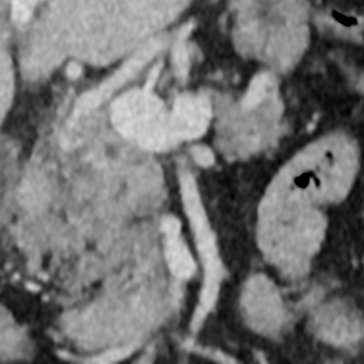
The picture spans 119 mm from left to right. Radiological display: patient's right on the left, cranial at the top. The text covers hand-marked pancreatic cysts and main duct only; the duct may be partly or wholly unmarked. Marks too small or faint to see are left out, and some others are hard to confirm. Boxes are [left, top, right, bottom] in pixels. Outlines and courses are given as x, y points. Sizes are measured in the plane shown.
Portal venous CT of the pancreas, coronal reformatted image, 2 mm slab, field of view limited to the pancreatic region, soft-tissue window.
A cystic lesion is seen in the pancreas; it measures about 6 x 4 mm here. The main duct crosses this plane, about 3 mm wide. Cyst at [105, 143, 117, 158]. Main duct at (123, 186).